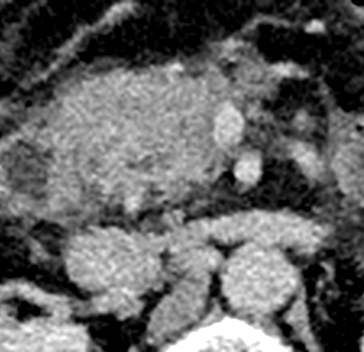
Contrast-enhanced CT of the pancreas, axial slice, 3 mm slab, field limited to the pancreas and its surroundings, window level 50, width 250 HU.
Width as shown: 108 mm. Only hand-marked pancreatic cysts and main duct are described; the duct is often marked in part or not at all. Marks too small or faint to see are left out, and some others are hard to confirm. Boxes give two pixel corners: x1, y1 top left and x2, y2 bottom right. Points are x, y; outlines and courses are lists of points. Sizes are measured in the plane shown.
On this image: One pancreatic cystic lesion appears as two separate parts on this slice. They are listed from left to right on the picture. The first is about 10 x 4 mm. The second measures about 4 mm. Position of the first part: x1=126 y1=155 x2=157 y2=170. Second part: (162, 158).
Summary: Pancreatic cystic lesion.